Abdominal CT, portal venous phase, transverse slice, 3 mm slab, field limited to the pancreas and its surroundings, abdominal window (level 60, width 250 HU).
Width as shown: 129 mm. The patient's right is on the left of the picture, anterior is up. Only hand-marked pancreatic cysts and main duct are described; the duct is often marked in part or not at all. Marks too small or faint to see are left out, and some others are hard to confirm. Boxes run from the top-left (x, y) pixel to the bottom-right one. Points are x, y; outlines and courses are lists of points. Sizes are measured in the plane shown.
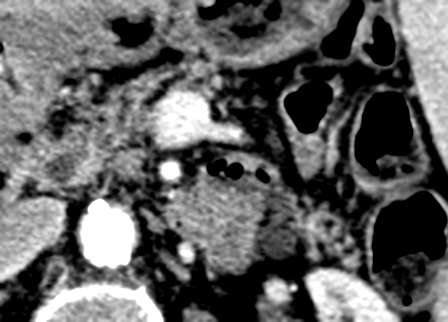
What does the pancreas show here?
A cystic lesion is seen in the pancreas; it measures about 9 by 8 mm here. It measures about 5 HU. Cyst: (263, 227) to (292, 256).